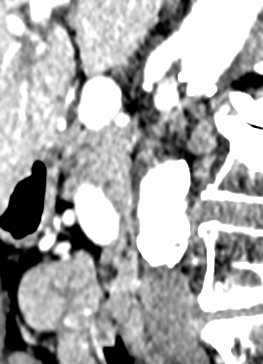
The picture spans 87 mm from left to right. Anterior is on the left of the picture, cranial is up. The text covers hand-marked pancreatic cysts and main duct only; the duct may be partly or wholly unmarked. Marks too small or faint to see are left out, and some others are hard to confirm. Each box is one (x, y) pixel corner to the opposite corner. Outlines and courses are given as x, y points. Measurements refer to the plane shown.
Contrast-enhanced CT of the pancreas, sagittal reconstruction, field of view limited to the pancreatic region, window level 70, width 220 HU.
Findings: There is a pancreatic cystic lesion, measuring about 3 mm on this plane. The main pancreatic duct is cut across, about 3 mm wide. Cyst: (106, 185). Main duct at (85, 145).
Impression: 3 mm cystic lesion in the pancreas. Main duct up to about 3 mm wide where seen.